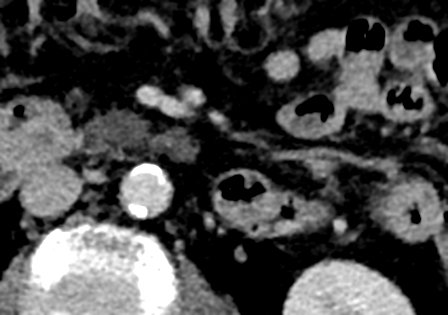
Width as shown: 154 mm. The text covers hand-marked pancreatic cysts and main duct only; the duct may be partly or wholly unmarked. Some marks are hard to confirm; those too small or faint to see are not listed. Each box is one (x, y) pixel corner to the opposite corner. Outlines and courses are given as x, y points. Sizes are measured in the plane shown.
CT of the pancreas, axial image, 3 mm thick, field limited to the pancreas and its surroundings, window level 50, width 250 HU.
One pancreatic cystic lesion appears as two separate parts on this slice. From left to right on the picture: The first is about 1.9 x 1.1 cm. The second measures about 15 x 10 mm. The first and second are under 3 mm apart and together measure about 36 x 12 mm. The attenuation of the first is about 5 HU. The attenuation of the second is about 10 HU. The edge of the first part runs through 116,113 130,113 136,116 149,128 149,135 140,142 127,145 113,144 107,139 99,136 95,131 95,125 106,116. Outline of the second part: 171,132 182,132 193,143 194,151 187,158 182,160 175,159 155,146 154,140 157,137.